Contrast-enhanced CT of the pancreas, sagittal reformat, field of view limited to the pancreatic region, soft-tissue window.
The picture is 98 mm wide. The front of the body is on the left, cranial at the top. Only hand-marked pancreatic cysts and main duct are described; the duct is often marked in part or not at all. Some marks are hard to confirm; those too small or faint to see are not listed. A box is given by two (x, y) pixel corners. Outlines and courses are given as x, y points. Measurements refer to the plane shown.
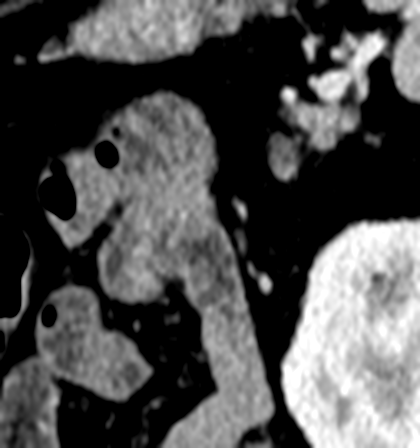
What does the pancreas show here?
Pancreatic cyst, about 8 x 6 mm in this plane. Cyst at (265, 132)-(299, 161).